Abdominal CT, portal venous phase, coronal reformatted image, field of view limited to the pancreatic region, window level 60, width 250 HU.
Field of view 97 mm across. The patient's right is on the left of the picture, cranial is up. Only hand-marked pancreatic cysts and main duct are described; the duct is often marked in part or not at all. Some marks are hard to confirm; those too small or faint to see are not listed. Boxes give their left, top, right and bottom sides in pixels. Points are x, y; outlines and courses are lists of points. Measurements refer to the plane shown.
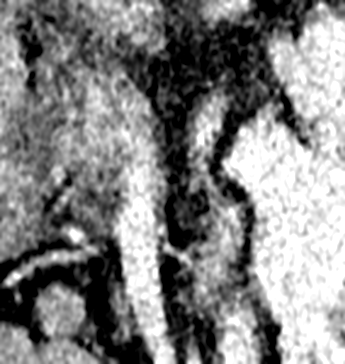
Findings: This plane shows a cyst in the pancreas, about 7 by 5 mm. Cyst at left=76, top=179, right=96, bottom=202.
IMPRESSION: Pancreatic cyst.